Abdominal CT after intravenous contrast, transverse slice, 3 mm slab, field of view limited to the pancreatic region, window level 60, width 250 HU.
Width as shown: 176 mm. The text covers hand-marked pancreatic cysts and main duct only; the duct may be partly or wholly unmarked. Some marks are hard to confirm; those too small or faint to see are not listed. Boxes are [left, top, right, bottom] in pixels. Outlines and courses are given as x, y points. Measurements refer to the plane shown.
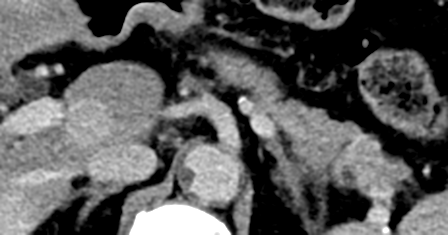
{"cysts": "No pancreatic cyst is seen on this slice.", "main duct": "The main pancreatic duct is cut across, about 2 mm wide.", "position": "Main duct at (300, 116).", "impression": "Main pancreatic duct up to about 2 mm in this view."}